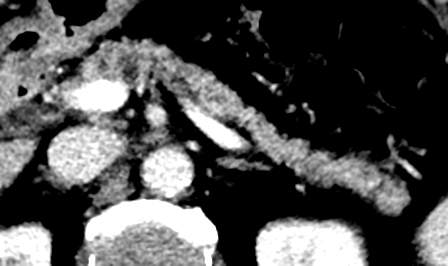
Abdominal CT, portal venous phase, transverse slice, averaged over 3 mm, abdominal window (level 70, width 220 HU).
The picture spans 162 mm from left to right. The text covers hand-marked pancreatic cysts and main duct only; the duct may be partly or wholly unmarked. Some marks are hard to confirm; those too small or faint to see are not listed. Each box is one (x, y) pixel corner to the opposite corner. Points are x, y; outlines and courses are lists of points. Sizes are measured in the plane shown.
Findings: There is a pancreatic cyst, measuring about 10 by 6 mm on this slice. It lies less than 1 mm from the main pancreatic duct on this image. The main pancreatic duct meets this plane in two places, about 2 mm in diameter. Cyst at (122, 56) to (137, 82). Position of the first duct segment: (139, 56). Position of the second duct segment: (152, 59).
Conclusion: Pancreatic cyst. Main pancreatic duct up to about 2 mm in this view.